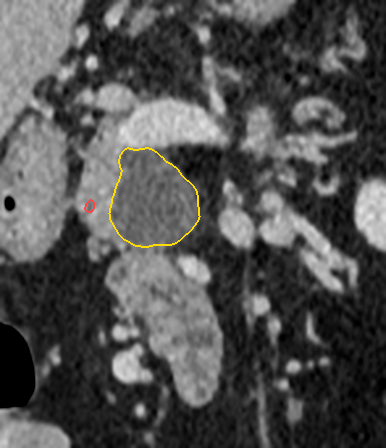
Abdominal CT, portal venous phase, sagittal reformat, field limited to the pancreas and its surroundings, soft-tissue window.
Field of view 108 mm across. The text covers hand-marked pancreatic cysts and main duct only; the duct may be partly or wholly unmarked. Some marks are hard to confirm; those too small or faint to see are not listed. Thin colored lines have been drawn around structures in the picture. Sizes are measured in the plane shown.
FINDINGS: The yellow outline marks a pancreatic cyst. The structure outlined in red is the main pancreatic duct. Pancreatic cystic lesion, about 2.9 x 2.4 cm in this plane. It measures about 5 HU. The main pancreatic duct is cut across, about 2 mm wide.
Conclusion: Cystic lesion in the pancreas. Main pancreatic duct up to about 2 mm in this view.